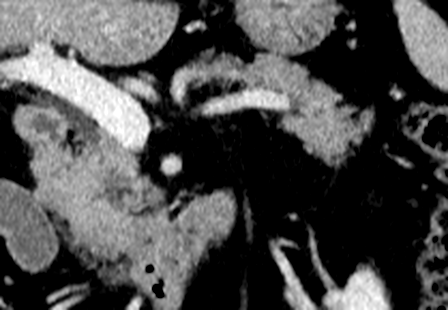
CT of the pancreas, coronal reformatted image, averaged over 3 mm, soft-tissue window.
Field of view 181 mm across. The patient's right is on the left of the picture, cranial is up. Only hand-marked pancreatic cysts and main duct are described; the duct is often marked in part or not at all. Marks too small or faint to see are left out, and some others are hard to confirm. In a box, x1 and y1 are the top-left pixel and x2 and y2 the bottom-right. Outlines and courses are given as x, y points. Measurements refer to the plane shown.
A cyst is seen in the pancreas; it measures about 18 by 13 mm here. Its attenuation is about 35 HU. Position of the cyst: x1=102 y1=167 x2=134 y2=210.